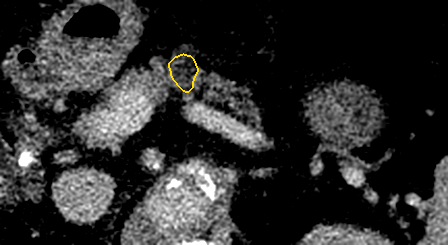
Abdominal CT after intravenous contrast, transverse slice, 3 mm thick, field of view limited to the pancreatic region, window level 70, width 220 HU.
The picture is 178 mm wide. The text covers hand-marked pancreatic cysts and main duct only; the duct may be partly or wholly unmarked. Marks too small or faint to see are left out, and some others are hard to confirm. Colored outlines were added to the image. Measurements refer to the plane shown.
Findings: The yellow outline marks a pancreatic cyst. This slice shows a cystic lesion in the pancreas, about 14 x 10 mm. It measures about 5 HU.
IMPRESSION: Cystic lesion in the pancreas.